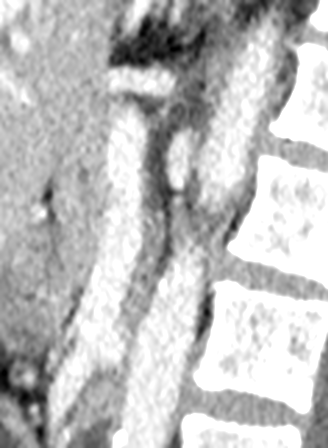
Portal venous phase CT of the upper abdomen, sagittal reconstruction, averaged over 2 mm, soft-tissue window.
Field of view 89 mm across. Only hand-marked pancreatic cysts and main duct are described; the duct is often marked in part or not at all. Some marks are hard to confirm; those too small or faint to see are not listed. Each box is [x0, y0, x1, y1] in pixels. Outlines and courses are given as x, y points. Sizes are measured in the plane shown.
This plane does not pass through a cyst. The main duct crosses this plane, about 3 mm wide. Main duct: (83, 174).